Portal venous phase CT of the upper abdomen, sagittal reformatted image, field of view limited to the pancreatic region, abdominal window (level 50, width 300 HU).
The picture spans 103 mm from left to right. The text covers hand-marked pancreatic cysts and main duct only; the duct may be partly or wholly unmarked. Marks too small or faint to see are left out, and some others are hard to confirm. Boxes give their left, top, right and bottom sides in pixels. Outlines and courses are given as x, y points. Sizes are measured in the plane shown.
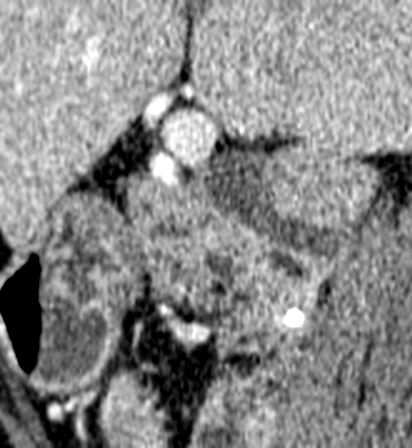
{"main duct": "The main pancreatic duct meets this plane in two places, about 4 mm wide.", "position": "First duct segment: (158, 228). Course of the second duct segment: (273, 254) (298, 274).", "impression": "Main pancreatic duct up to about 4 mm in this view."}